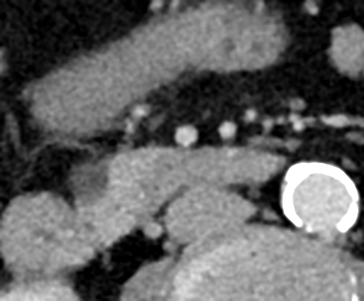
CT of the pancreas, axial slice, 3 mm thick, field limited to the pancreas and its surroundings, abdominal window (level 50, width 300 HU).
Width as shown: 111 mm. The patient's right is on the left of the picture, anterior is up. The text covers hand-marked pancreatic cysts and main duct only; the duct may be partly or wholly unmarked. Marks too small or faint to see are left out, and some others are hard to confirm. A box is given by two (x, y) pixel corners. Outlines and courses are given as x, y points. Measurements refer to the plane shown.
Pancreatic cystic lesion, about 14 by 12 mm in this plane. It measures about 5 HU. Outline of the cyst: (91, 160) (98, 160) (104, 165) (107, 172) (107, 187) (95, 200) (84, 202) (71, 192) (68, 181) (70, 170) (73, 166).